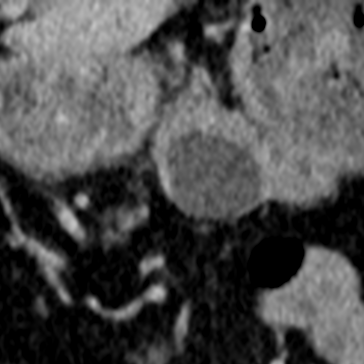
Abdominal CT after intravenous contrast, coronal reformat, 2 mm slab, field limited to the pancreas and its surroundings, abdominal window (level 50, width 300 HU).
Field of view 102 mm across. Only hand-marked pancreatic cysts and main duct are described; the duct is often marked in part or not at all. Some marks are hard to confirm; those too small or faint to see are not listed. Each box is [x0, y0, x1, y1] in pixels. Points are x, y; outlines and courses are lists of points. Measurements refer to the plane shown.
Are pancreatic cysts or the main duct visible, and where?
This plane shows a cystic lesion in the pancreas, about 30 by 24 mm. It measures about 5 HU. Position of the cyst: [163, 125, 261, 220].